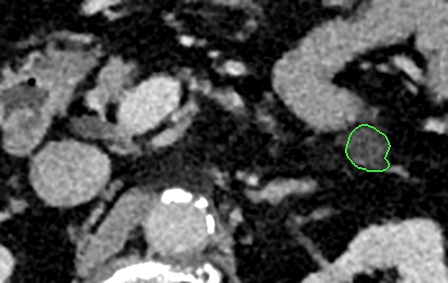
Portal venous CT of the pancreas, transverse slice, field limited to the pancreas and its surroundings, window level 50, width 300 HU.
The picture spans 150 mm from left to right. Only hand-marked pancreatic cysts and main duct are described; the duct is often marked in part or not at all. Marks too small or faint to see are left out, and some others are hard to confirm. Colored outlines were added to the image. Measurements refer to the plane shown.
Findings: The green outline marks a pancreatic cyst. This slice shows a cyst in the pancreas, about 1.7 x 1.4 cm.
Summary: Pancreatic cyst.